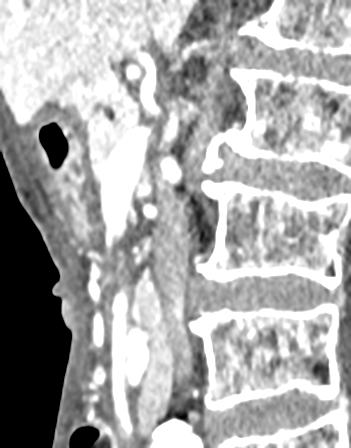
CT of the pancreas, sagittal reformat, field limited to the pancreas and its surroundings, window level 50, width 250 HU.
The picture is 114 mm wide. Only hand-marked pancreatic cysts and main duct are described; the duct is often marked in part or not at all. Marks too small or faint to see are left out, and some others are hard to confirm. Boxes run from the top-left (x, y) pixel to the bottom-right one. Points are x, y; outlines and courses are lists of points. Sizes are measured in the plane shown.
The main pancreatic duct is cut across, about 3 mm in diameter. Main duct: (108, 111).